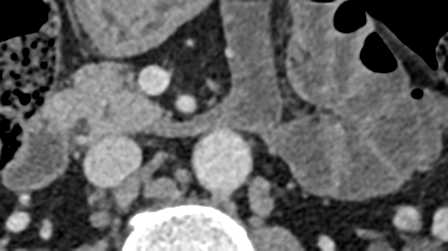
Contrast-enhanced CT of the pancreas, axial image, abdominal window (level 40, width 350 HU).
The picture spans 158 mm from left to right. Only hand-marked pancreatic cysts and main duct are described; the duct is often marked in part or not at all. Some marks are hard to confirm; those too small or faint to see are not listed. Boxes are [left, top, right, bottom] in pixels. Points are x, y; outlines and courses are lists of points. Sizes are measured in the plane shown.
FINDINGS: This slice does not pass through a cyst. The main duct crosses this plane, about 3 mm in caliber. Position of the main duct: (107, 113).
IMPRESSION: Main duct up to about 3 mm wide where seen.